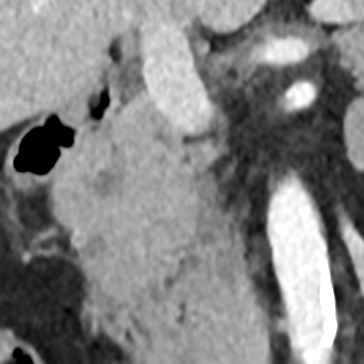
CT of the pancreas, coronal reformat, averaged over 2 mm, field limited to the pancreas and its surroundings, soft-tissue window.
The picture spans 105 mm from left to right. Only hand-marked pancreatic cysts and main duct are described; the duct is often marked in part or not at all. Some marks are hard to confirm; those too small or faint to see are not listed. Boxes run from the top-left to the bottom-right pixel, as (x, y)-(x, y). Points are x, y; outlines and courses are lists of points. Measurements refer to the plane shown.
FINDINGS: A cystic lesion is seen in the pancreas; it measures about 13 x 10 mm here. Its attenuation is about 45 HU. The main duct crosses this plane, about 3 mm in diameter. Outline of the cyst: (112, 163) (121, 163) (125, 168) (125, 173) (119, 182) (121, 193) (116, 195) (112, 201) (103, 202) (94, 197) (86, 182) (91, 181) (101, 167). Main duct: (160, 135).
Summary: Pancreatic cystic lesion, up to 13 mm. Main duct up to about 3 mm wide where seen.